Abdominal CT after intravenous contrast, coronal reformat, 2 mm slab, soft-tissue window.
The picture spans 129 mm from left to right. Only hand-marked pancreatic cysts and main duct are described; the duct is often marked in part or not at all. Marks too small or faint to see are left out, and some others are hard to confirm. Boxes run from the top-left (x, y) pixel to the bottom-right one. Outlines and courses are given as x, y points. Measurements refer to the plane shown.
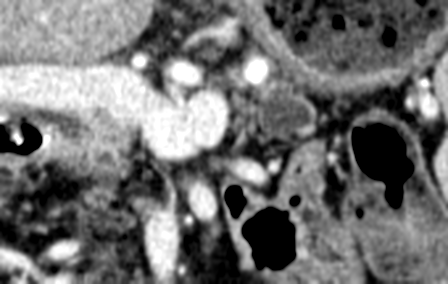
A cyst is seen in the pancreas; it measures about 14 x 11 mm here. Its attenuation is about 5 HU. Outline of the cyst: 285,97 291,98 304,106 309,112 309,119 307,123 295,130 281,133 274,132 261,122 263,110 266,102 270,99 281,99.